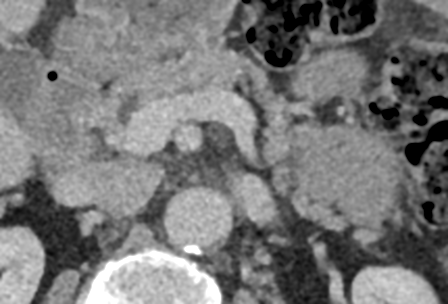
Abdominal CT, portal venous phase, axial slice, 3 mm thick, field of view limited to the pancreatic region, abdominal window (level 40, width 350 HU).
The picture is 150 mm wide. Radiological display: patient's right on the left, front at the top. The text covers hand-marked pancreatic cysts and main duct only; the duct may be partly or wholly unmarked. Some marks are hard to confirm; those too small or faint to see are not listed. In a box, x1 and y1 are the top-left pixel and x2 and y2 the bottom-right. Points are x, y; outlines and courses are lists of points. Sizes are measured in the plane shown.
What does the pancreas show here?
A cyst is seen in the pancreas; it measures about 11 by 6 mm here. The main duct crosses this plane, about 2 mm in diameter. Cyst: x1=118 y1=94 x2=138 y2=123. Main duct: (184, 68).